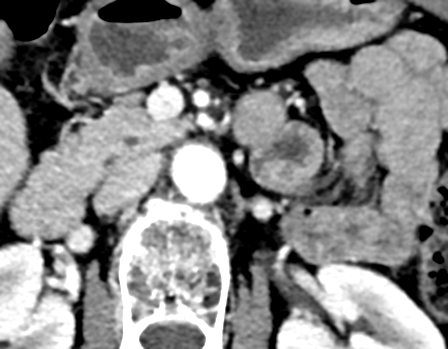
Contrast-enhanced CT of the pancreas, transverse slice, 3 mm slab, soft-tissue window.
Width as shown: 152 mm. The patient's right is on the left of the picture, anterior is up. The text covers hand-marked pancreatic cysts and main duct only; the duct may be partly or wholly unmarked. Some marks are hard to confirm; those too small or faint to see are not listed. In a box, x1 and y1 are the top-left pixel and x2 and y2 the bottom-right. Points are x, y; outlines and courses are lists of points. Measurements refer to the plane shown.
Findings: This slice does not pass through a cyst. The main pancreatic duct is cut across, about 3 mm in diameter. Main duct at (130, 141).
Impression: Main pancreatic duct up to about 3 mm in this view.